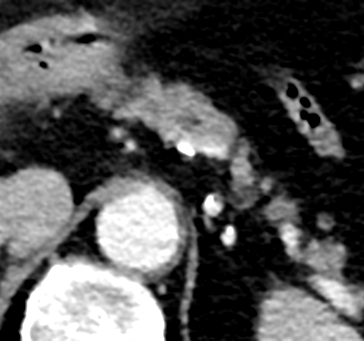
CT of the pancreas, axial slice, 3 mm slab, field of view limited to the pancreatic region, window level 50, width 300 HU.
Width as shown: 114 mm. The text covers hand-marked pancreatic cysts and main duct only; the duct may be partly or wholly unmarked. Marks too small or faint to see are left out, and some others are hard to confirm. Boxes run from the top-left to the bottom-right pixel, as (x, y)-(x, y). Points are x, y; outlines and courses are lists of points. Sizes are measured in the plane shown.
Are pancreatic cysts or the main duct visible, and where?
This slice shows a cyst in the pancreas, about 6 by 4 mm. Cyst: (181, 116)-(200, 128).